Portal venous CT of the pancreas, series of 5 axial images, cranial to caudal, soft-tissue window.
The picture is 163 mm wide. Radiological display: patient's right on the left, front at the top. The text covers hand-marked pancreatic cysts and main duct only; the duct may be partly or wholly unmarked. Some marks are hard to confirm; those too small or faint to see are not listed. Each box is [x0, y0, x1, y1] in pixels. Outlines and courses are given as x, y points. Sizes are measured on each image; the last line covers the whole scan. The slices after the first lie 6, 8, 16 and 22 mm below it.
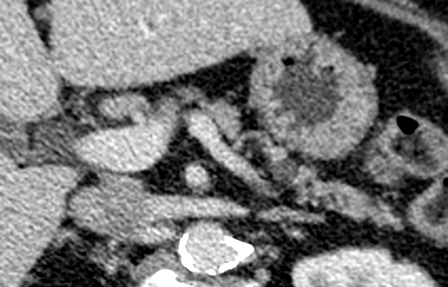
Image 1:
There is a pancreatic cystic lesion, measuring about 10 by 8 mm on this slice. Its attenuation is about 25 HU. Cyst at [272, 159, 298, 181].
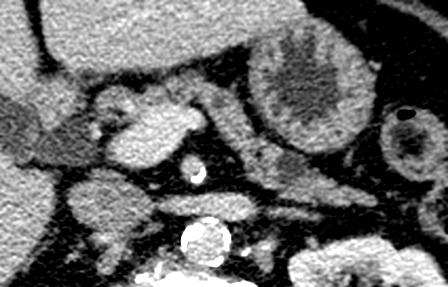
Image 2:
Two pancreatic cystic lesions are seen on this slice. They are listed from left to right on the picture. The first measures about 6 mm. The second measures about 1.3 x 1.2 cm. Position of the first cyst: [212, 94, 226, 110]. Position of the second cyst: [272, 151, 305, 185].
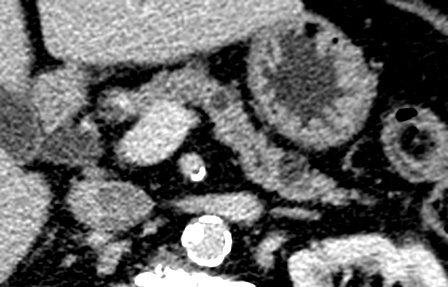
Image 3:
There are two pancreatic cystic lesions in view. They are listed from left to right on the picture. The first measures about 8 by 6 mm. The second is about 12 by 11 mm. First cyst: [210, 91, 228, 111]. Second cyst: [276, 153, 306, 184].
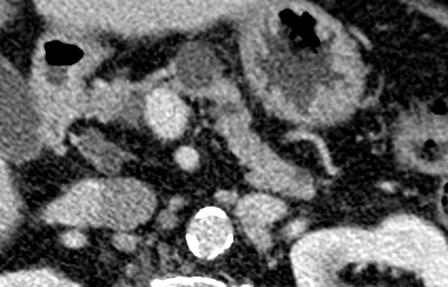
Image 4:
This slice shows two cystic lesions in the pancreas. From left to right on the picture: The first measures about 17 by 15 mm. The second measures about 6 by 5 mm. First cyst: [175, 47, 215, 90]. Position of the second cyst: [220, 101, 236, 114].
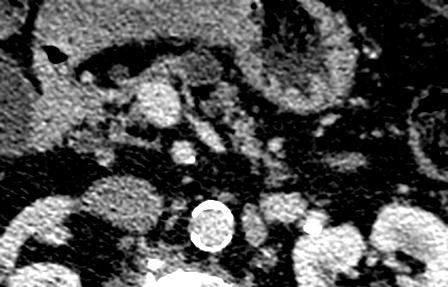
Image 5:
Pancreatic cystic lesion, about 11 by 8 mm in this plane. Cyst at [186, 59, 212, 79].
Conclusion: Largest pancreatic cystic lesion up to 18 mm.